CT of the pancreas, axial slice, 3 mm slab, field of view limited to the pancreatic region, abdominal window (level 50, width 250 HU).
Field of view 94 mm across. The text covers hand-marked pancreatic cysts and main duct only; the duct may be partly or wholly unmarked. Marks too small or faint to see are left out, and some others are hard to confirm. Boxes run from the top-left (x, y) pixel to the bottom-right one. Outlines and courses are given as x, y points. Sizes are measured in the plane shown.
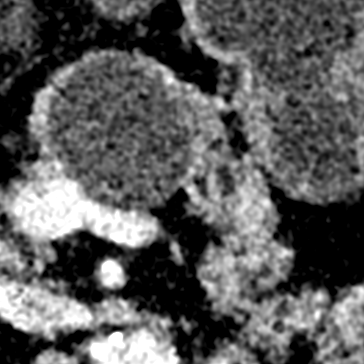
Pancreatic cyst, about 41 x 34 mm in this plane. Its attenuation is about 10 HU. Cyst: (48, 57) to (191, 210).